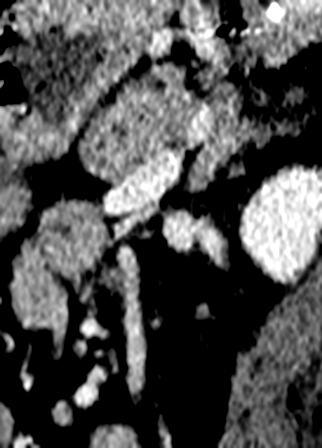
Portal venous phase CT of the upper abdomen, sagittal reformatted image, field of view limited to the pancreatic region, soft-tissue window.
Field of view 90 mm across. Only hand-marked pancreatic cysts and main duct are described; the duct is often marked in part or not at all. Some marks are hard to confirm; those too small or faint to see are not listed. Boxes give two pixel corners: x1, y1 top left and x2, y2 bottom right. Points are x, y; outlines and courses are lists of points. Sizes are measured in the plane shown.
{"cysts": "This plane does not pass through a cyst.", "main duct": "The main duct crosses this plane, about 4 mm in caliber.", "position": "Main duct at (119, 128).", "impression": "Main pancreatic duct up to about 4 mm in this view."}